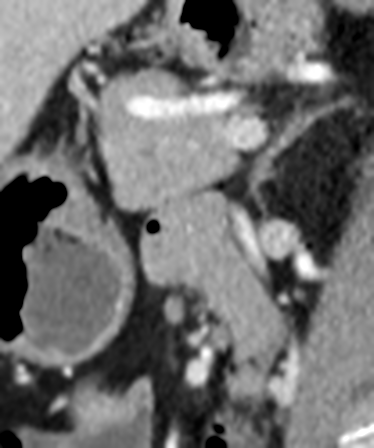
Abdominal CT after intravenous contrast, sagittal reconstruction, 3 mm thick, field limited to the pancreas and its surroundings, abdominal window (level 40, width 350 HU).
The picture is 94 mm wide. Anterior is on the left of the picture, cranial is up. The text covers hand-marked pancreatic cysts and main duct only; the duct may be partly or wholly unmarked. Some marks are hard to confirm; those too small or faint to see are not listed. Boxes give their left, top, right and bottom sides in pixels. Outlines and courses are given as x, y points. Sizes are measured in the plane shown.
Findings: This plane does not pass through a cyst. The main pancreatic duct is cut across, about 3 mm in caliber. Position of the main duct: (148, 152).
IMPRESSION: Main pancreatic duct up to about 3 mm in this view.